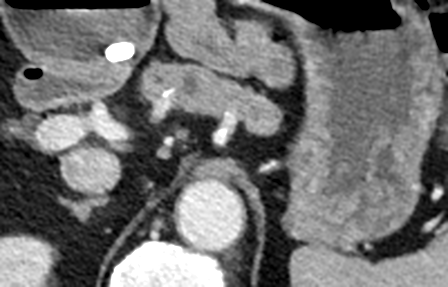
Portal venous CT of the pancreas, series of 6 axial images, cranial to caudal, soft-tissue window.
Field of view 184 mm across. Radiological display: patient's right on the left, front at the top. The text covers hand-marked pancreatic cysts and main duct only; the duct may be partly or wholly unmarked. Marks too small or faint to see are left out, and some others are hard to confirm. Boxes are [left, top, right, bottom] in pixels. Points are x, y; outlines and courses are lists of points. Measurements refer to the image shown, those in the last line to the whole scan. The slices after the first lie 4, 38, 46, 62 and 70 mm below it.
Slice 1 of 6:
Pancreatic cystic lesion, about 9 x 7 mm in this plane. The main duct crosses this plane, about 3 mm in diameter. Cyst at [181, 75, 197, 95]. Main duct: (158, 79).
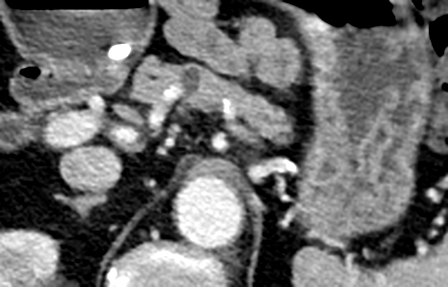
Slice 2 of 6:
A cystic lesion is seen in the pancreas; it measures about 12 x 8 mm here. The main pancreatic duct is cut across, about 3 mm in caliber. Cyst: [180, 68, 198, 94]. Position of the main duct: (151, 77).
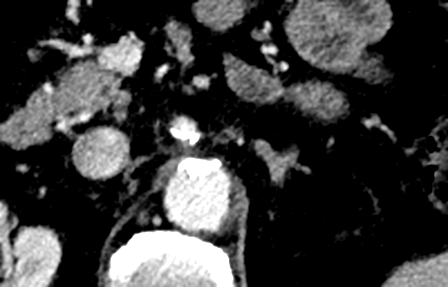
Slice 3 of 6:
This slice does not pass through a cyst. The main pancreatic duct is cut across, about 4 mm in caliber. Main duct: (105, 88).
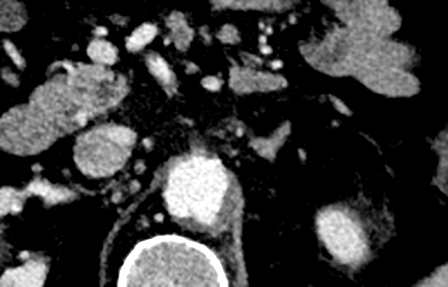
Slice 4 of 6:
This slice shows a cystic lesion in the pancreas, about 9 by 6 mm. Cyst: [94, 80, 108, 100].
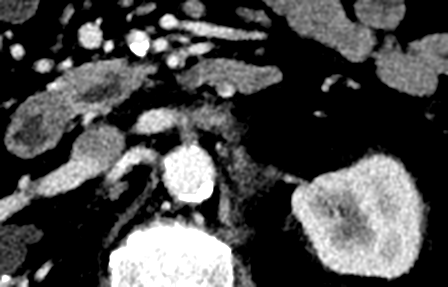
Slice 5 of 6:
Pancreatic cystic lesion, about 21 x 10 mm in this plane. It measures about 10 HU. The edge of the cyst runs through 109,72 118,74 121,77 119,81 122,88 118,96 105,98 98,102 88,102 77,99 77,97 82,92 91,86 109,82 112,79 107,77 107,74.
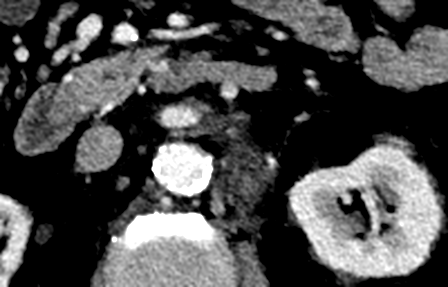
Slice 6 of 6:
Pancreatic cystic lesion, about 6 x 3 mm in this plane. Cyst at [102, 72, 114, 79].
Conclusion: Four cystic lesions of the pancreas, the largest 24 mm. Main pancreatic duct up to about 5 mm.